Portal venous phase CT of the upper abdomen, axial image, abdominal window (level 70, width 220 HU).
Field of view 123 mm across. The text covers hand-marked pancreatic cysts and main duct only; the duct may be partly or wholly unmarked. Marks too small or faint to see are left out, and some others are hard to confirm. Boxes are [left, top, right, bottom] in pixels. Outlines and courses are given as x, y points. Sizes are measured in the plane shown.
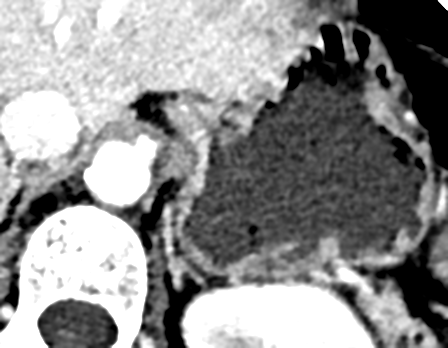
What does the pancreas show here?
This slice shows a cyst in the pancreas, about 3 mm. Cyst: (418, 338).